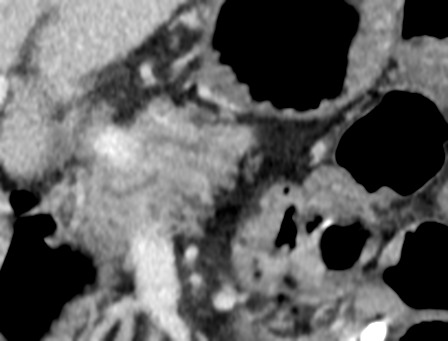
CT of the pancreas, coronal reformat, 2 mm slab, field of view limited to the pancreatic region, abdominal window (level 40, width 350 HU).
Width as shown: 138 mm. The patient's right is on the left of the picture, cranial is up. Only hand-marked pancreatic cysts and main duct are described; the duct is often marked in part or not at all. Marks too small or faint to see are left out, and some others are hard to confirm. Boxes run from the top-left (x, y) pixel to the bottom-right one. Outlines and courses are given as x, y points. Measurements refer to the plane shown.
A cystic lesion is seen in the pancreas; it measures about 6 mm here. Cyst at (189, 107) to (207, 126).